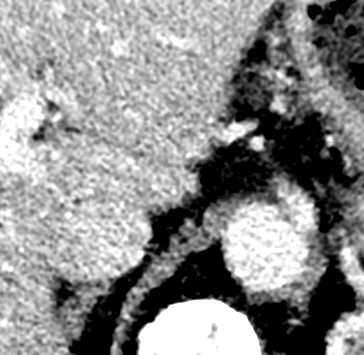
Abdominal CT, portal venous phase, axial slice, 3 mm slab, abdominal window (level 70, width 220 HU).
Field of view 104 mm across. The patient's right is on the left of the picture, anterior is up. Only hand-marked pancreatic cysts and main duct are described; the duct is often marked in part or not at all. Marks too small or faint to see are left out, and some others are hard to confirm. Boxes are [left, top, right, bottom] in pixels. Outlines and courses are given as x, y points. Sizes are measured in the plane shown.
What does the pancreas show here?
This slice shows a cystic lesion in the pancreas, about 1.2 x 1.0 cm. Its attenuation is about 5 HU. The edge of the cyst runs through 248,73 263,77 271,87 274,96 272,102 267,107 252,107 237,98 239,79 241,75.